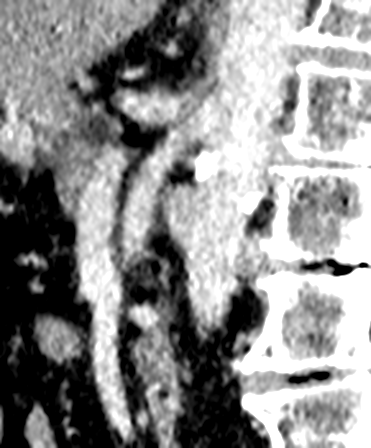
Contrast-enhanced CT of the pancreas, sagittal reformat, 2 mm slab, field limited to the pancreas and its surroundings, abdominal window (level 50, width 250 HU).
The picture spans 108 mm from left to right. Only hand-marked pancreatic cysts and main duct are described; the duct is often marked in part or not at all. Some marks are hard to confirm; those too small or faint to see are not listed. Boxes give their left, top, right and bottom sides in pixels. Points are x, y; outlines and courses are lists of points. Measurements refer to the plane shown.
{"cysts": "Pancreatic cyst, about 11 x 9 mm in this plane.", "measurements": "It measures about -10 HU.", "position": "The edge of the cyst runs through (92, 116) (100, 116) (114, 129) (116, 133) (113, 139) (97, 146) (80, 134) (80, 128).", "impression": "Cyst in the pancreas."}